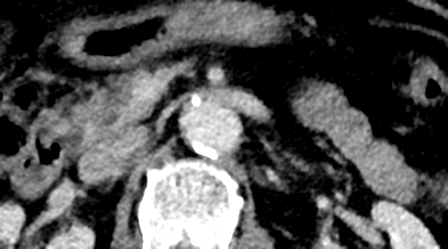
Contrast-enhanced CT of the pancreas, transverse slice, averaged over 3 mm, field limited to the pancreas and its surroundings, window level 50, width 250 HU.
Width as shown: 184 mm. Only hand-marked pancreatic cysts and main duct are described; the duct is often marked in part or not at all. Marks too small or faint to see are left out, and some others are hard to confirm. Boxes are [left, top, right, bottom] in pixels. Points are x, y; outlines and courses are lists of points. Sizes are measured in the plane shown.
This slice does not pass through a cyst. The main pancreatic duct is cut across, about 4 mm wide. Main duct at (113, 117).